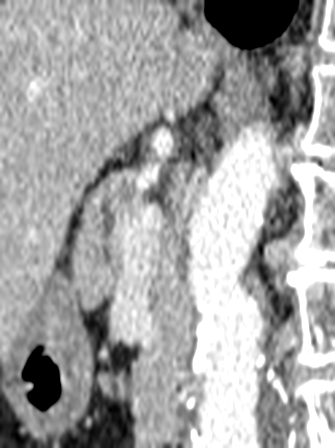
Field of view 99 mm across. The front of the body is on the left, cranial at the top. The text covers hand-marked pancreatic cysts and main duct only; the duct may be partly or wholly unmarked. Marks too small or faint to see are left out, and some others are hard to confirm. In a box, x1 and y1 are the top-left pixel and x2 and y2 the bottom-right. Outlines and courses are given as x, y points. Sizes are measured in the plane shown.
Portal venous phase CT of the upper abdomen, sagittal reconstruction, field of view limited to the pancreatic region, abdominal window (level 40, width 350 HU).
Pancreatic cystic lesion, about 7 by 4 mm in this plane. Position of the cyst: x1=103 y1=210 x2=115 y2=232.